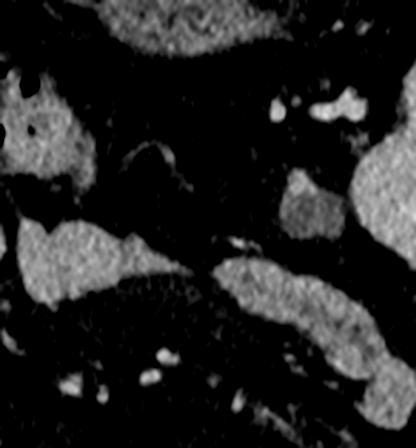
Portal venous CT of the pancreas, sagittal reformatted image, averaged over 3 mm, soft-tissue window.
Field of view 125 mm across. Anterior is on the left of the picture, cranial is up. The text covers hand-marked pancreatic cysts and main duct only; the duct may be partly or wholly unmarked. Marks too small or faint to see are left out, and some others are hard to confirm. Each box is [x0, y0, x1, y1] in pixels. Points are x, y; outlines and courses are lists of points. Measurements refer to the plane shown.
Findings: A cystic lesion is seen in the pancreas; it measures about 19 x 16 mm here. Its attenuation is about 5 HU. The edge of the cyst runs through 305,191 314,196 327,195 340,201 342,217 333,235 324,235 320,233 317,228 312,230 308,237 299,238 286,230 283,217 288,211 289,199 290,197.
Conclusion: Pancreatic cystic lesion.